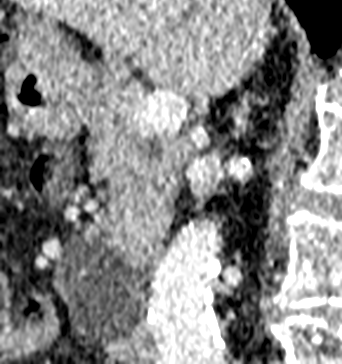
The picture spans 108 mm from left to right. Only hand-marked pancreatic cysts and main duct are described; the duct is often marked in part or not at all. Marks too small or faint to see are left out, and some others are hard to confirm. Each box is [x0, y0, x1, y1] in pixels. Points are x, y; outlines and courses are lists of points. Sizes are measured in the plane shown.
Portal venous CT of the pancreas, sagittal reformatted image, field of view limited to the pancreatic region, abdominal window (level 40, width 350 HU).
Description: There is a pancreatic cyst, measuring about 36 x 27 mm on this plane. It measures about 5 HU. Cyst at [56, 238, 143, 344].
Conclusion: Cyst in the pancreas.